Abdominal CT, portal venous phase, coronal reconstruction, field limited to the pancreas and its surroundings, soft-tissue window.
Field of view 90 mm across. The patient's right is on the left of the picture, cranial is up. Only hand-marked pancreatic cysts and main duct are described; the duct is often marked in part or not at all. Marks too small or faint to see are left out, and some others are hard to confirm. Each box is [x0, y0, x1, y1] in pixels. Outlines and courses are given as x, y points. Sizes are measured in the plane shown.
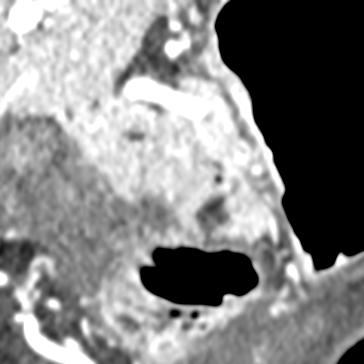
Two pancreatic cysts are seen on this plane. They are listed from left to right, the upper first where one lies above another. The first measures about 4 mm. The second measures about 9 by 7 mm. The first comes within 1 mm of the main duct here. The second lies about 4 mm from the main duct. The main pancreatic duct meets this plane in two places, about 3 mm wide. Position of the first cyst: (217, 178). The edge of the second cyst runs through 217,197 222,198 221,208 227,219 221,224 215,224 206,229 198,222 197,215 208,202. First duct segment: (137, 135). Position of the second duct segment: (217, 166).